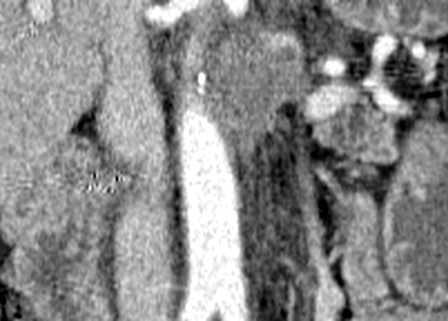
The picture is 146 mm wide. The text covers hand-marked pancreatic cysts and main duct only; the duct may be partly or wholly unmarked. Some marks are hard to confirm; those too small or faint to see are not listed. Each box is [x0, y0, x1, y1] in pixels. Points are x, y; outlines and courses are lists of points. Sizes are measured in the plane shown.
Abdominal CT, portal venous phase, coronal reformat, averaged over 2 mm, field limited to the pancreas and its surroundings, window level 50, width 250 HU.
FINDINGS: Pancreatic cyst, about 1.6 x 1.4 cm in this plane. Its attenuation is about 25 HU. Outline of the cyst: 354,104 361,105 361,113 369,123 369,131 376,133 377,136 375,142 370,142 366,137 361,137 345,148 329,136 330,127 342,118 349,116 352,111 352,105.
IMPRESSION: Cyst in the pancreas.